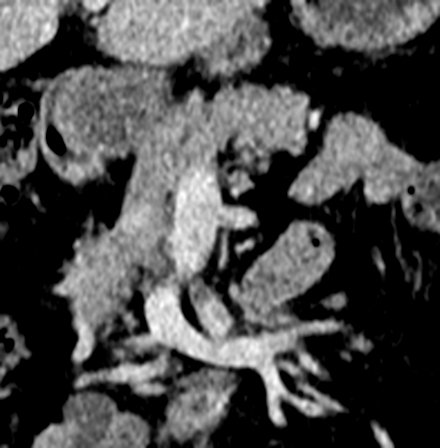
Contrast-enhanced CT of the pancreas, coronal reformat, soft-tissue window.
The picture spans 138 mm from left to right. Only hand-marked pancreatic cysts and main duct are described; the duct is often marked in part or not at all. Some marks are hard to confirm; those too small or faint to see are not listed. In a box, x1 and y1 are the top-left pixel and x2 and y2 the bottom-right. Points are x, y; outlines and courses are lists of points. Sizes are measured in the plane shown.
There is a pancreatic cyst, measuring about 5 mm on this plane. The main pancreatic duct is cut across, about 5 mm in diameter. Position of the cyst: (168, 195). Main duct at (188, 130).